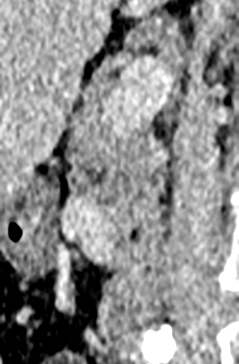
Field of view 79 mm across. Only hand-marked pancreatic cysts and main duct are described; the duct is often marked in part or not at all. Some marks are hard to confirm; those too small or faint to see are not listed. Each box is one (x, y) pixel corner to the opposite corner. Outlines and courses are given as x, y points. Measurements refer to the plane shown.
Contrast-enhanced CT of the pancreas, sagittal reformatted image, soft-tissue window.
A cyst is seen in the pancreas; it measures about 5 mm here. Position of the cyst: (130, 227) to (139, 242).